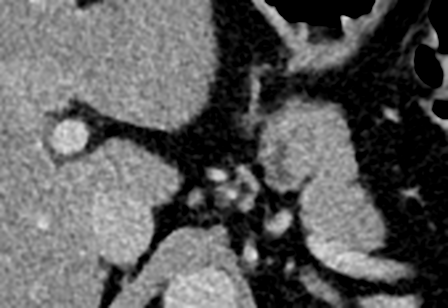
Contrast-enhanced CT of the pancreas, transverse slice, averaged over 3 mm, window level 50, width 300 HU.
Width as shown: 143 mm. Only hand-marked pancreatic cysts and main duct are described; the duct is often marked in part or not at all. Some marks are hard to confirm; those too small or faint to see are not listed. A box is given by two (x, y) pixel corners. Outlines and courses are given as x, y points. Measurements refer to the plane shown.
On this image: This slice shows a cystic lesion in the pancreas, about 14 x 6 mm. Cyst at (269, 141)-(292, 182).
IMPRESSION: 14 mm cystic lesion in the pancreas.